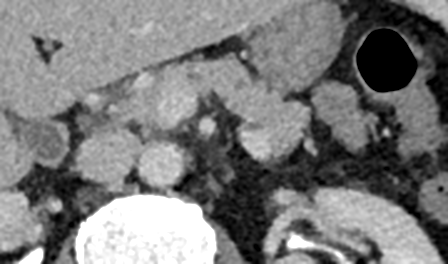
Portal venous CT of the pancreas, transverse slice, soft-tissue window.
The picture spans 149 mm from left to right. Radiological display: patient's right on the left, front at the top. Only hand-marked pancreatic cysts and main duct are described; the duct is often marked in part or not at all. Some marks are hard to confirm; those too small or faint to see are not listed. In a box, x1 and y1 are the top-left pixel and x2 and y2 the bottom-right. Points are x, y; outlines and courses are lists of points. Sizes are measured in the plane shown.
The main pancreatic duct is cut across, about 2 mm in caliber. Main duct at (190, 76).